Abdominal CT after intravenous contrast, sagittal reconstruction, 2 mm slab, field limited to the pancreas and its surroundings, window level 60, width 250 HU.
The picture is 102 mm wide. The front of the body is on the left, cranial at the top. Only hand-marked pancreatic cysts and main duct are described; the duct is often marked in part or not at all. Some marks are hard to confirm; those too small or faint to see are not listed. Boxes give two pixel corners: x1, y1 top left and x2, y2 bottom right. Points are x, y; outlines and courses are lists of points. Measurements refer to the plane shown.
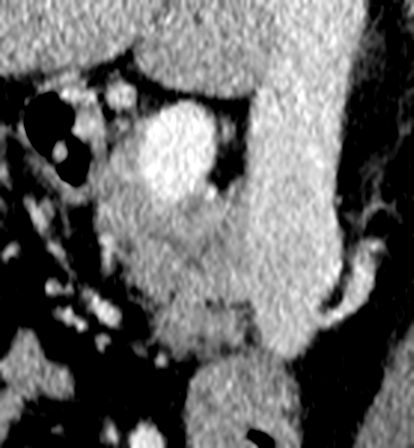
FINDINGS: No pancreatic cyst is seen on this plane. The main pancreatic duct runs in this plane for about 12 mm, about 3 mm wide. The main duct runs through 173,242 196,265.
Summary: Main duct up to about 3 mm wide where seen.